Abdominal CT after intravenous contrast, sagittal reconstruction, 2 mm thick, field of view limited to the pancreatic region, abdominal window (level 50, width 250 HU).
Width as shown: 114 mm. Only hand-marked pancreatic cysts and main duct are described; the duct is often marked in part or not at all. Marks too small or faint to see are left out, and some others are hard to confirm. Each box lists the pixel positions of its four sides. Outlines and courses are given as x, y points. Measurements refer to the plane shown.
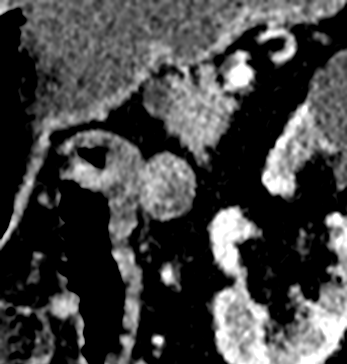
A cystic lesion is seen in the pancreas; it measures about 12 x 10 mm here. Its attenuation is about -5 HU. The main pancreatic duct is cut across, about 2 mm in caliber. The edge of the cyst runs through (157, 78) (163, 78) (169, 83) (169, 97) (172, 103) (155, 112) (152, 107) (144, 101) (144, 97) (147, 86). Position of the main duct: (199, 106).